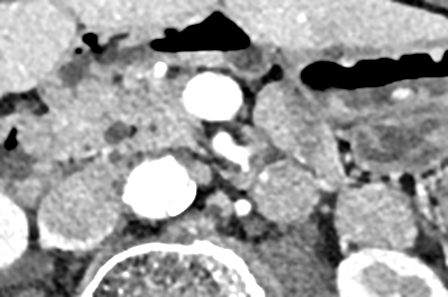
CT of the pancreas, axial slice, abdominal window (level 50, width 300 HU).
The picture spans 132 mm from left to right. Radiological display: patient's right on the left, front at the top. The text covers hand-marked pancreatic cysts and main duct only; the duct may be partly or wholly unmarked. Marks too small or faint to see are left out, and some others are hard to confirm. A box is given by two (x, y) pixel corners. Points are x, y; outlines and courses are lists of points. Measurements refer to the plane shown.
Findings: A cyst is seen in the pancreas; it measures about 4 mm here. The main pancreatic duct is cut across, about 2 mm in diameter. Cyst: (117, 78). Main duct: (152, 128).
Conclusion: 4 mm cyst in the pancreas. Main duct up to about 2 mm wide where seen.